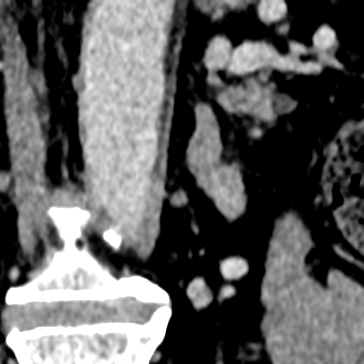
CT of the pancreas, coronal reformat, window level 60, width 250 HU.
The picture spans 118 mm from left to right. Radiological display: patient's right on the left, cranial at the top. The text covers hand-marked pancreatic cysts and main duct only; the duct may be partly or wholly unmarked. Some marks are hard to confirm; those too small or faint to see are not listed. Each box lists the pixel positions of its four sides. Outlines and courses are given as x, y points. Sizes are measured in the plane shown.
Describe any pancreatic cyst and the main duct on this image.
This plane shows a cystic lesion in the pancreas, about 7 mm. Its attenuation is about 15 HU. Position of the cyst: left=272, top=94, right=291, bottom=113.